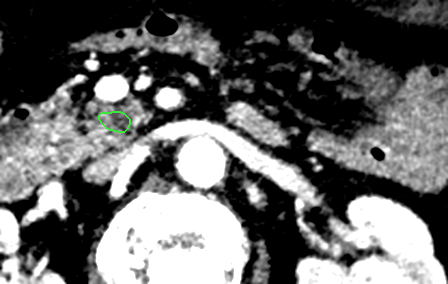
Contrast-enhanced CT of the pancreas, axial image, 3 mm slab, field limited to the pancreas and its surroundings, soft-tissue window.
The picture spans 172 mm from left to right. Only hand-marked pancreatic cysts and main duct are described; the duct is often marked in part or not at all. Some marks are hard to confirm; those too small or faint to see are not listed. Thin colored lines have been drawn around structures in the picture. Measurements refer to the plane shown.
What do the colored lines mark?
The green outline marks a pancreatic cyst. A cystic lesion is seen in the pancreas; it measures about 12 by 7 mm here. It measures about 25 HU, against about 70 HU in the tissue around it.